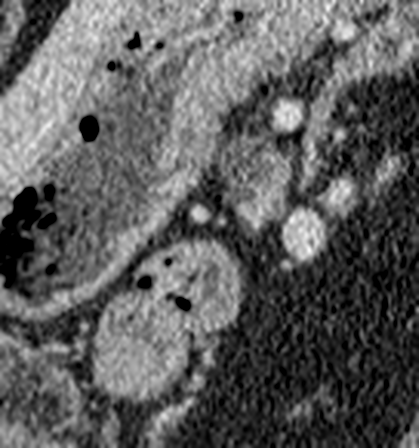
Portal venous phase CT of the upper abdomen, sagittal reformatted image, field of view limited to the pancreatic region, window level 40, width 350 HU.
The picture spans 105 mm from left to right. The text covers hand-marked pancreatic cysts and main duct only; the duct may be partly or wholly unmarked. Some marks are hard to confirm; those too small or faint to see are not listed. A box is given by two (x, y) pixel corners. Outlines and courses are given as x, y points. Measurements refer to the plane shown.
On this image: There is a pancreatic cystic lesion, measuring about 17 x 13 mm on this plane. It measures about 15 HU. Position of the cyst: (220, 132)-(271, 200).
Summary: Pancreatic cystic lesion, up to 17 mm.